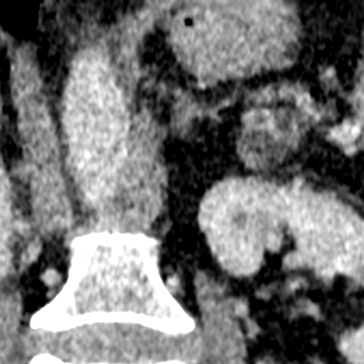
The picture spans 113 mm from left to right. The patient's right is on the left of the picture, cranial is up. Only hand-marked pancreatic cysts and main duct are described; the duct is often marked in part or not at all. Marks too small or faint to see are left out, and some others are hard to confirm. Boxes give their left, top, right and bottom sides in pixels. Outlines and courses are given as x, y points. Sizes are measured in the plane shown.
Portal venous phase CT of the upper abdomen, coronal reconstruction, 2 mm slab, window level 50, width 300 HU.
Pancreatic cystic lesion, about 16 x 7 mm in this plane. Its attenuation is about 10 HU. Position of the cyst: left=239, top=131, right=289, bottom=154.